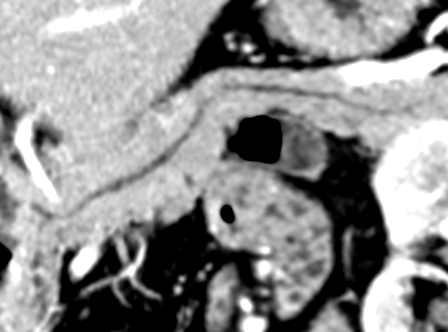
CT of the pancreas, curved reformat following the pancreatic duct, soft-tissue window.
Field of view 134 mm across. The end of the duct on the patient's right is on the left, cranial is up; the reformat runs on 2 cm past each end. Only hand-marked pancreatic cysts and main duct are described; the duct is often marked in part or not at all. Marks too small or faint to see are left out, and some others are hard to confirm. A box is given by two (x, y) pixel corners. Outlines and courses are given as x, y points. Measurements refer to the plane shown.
On this image: This reformat shows a cystic lesion in the pancreas, about 10 by 3 mm. On the reformat it is in the left third, caudal to the duct. The longest visible stretch of the main duct spans about 55 mm, with three further segments on this reformat; it is about 3 mm in caliber. The edge of the cyst runs through (36, 277) (40, 278) (47, 290) (43, 307) (38, 303) (36, 298) (37, 287) (34, 282). First duct segment: (47, 215). Course of the second duct segment: (83, 204) (116, 186) (141, 174) (171, 151) (192, 127) (217, 96). Course of the third duct segment: (226, 88) (255, 87) (293, 90) (321, 95) (357, 106) (385, 112). The fourth duct segment runs through (410, 108) (433, 97).
Summary: Cystic lesion in the pancreas. Main pancreatic duct up to about 3 mm in this view.